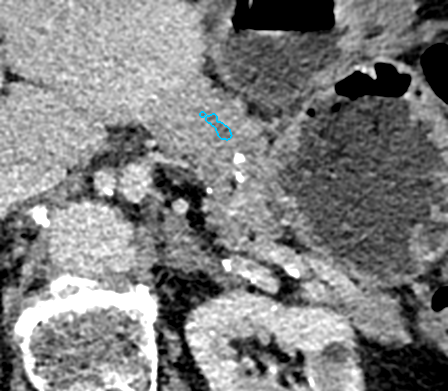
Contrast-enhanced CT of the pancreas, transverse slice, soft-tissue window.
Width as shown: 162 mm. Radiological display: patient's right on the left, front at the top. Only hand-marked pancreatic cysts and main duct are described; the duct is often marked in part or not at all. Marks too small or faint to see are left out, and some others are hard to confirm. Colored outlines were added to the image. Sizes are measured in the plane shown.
The structure outlined in blue is the main pancreatic duct. This slice does not pass through a cyst. An 11 mm stretch of the main pancreatic duct lies in the plane, about 4 mm in caliber.